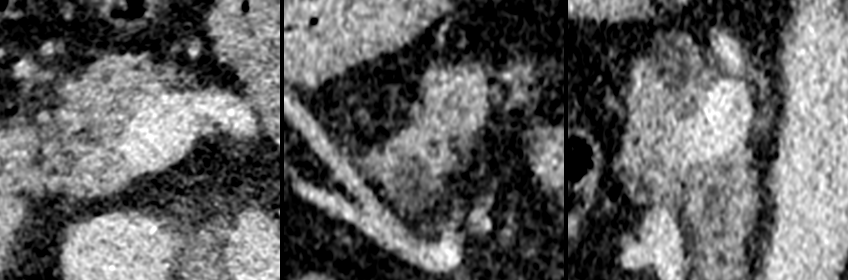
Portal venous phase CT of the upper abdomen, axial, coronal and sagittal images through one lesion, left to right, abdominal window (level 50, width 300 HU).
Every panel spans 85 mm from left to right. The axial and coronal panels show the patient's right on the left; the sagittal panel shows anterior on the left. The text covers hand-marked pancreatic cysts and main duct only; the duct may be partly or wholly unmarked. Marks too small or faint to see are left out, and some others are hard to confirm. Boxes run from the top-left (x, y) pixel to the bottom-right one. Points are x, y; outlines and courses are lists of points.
All three panels show a cystic lesion in the pancreas. Here it spans about 3 mm from side to side, 2 mm from front to back and 4 mm from top to bottom. The panels also cut five other cystic lesions. Cyst on the axial panel at (137, 67). Cyst on the coronal panel at (434, 144). Cyst on the sagittal panel: (636, 140).